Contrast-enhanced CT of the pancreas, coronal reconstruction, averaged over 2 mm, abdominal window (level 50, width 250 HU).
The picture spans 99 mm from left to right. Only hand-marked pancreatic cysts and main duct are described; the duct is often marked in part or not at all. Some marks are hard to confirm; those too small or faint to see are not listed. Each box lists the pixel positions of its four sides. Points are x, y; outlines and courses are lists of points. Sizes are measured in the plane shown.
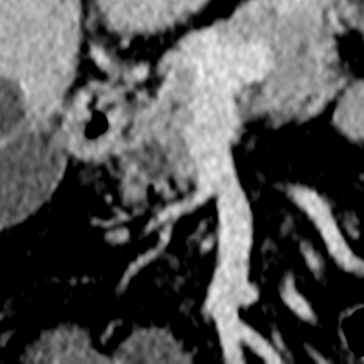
A cystic lesion is seen in the pancreas; it measures about 11 x 8 mm here. It measures about 10 HU, against about 55 HU in the tissue around it. It lies about 8 mm from the main duct. The main pancreatic duct meets this plane in two places, about 3 mm in caliber. Cyst: left=138, top=140, right=170, bottom=179. First duct segment at (174, 106). Position of the second duct segment: (301, 49).